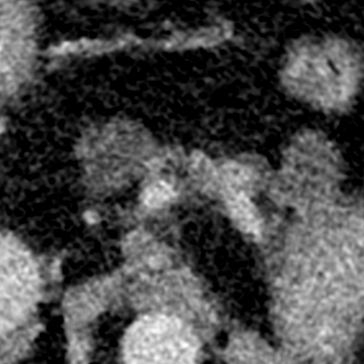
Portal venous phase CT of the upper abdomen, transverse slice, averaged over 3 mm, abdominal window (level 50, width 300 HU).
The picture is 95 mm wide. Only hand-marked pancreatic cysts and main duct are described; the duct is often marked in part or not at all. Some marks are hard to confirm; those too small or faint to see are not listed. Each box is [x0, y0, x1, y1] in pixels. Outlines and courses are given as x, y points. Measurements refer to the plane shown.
FINDINGS: Two pancreatic cystic lesions are seen on this slice. From left to right on the picture: The first is about 22 x 15 mm. The second measures about 17 x 15 mm. The attenuation of the first is about 0 HU. Position of the first cyst: [81, 120, 152, 192]. Position of the second cyst: [278, 142, 335, 205].
Impression: Two cystic lesions of the pancreas on this image.